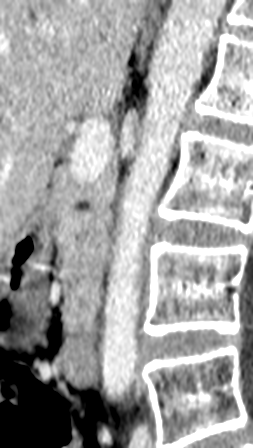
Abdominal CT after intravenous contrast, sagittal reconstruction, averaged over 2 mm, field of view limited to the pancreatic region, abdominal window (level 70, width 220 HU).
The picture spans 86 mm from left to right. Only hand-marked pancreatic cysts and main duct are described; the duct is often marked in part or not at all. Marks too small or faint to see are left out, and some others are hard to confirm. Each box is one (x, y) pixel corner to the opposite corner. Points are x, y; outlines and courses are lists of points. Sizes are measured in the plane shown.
- Cysts: No pancreatic cyst is seen on this plane.
- Main duct: The main pancreatic duct is cut across, about 3 mm in diameter.
- Position: Position of the main duct: (82, 206).
- Impression: Main pancreatic duct up to about 3 mm in this view.